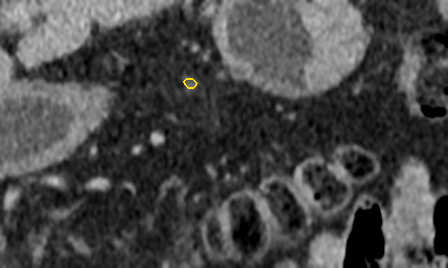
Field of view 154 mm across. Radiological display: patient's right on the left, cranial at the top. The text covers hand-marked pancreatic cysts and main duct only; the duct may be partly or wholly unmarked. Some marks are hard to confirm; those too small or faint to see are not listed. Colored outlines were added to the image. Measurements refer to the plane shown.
Abdominal CT after intravenous contrast, coronal reconstruction, window level 40, width 350 HU.
Findings: The yellow outline marks a pancreatic cyst. This plane shows a cyst in the pancreas, about 4 mm.
Summary: Cyst in the pancreas.